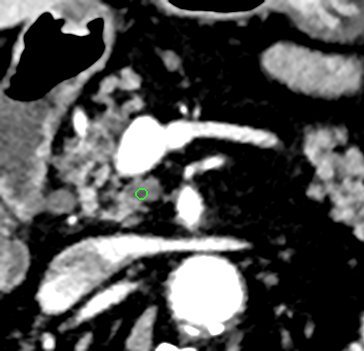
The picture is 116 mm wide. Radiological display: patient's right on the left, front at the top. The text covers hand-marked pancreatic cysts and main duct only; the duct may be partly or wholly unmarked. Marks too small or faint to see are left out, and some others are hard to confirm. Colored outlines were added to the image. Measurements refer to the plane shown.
Abdominal CT after intravenous contrast, transverse slice, field of view limited to the pancreatic region, window level 50, width 250 HU.
The structure outlined in green is a cystic lesion of the pancreas. Pancreatic cystic lesion, about 3 mm in this plane.